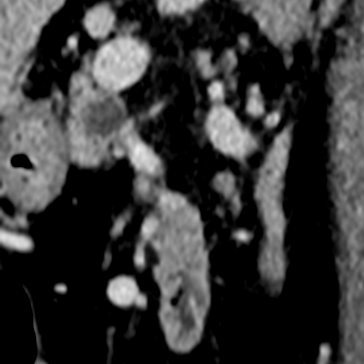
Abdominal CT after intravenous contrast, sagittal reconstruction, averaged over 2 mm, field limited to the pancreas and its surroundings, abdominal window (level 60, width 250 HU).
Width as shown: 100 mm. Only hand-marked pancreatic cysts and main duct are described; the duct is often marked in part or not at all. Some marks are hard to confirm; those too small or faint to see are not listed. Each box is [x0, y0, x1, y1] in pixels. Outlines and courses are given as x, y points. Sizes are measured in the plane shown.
Pancreatic cyst, about 12 x 10 mm in this plane. Its attenuation is about 15 HU. The edge of the cyst runs through 106,99 113,101 122,110 122,119 119,126 111,133 103,136 88,133 86,131 86,113 88,109 94,103.